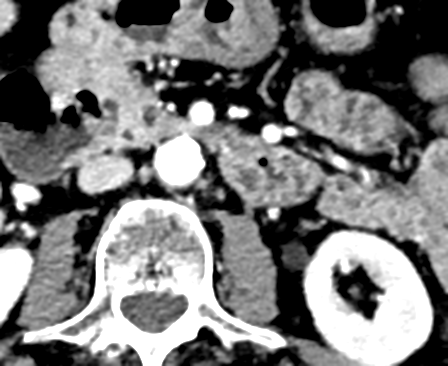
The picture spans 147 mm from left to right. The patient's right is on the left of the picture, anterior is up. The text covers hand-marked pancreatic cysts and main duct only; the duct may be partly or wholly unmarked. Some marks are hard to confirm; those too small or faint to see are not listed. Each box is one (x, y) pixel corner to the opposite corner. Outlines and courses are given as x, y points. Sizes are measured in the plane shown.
Abdominal CT after intravenous contrast, transverse slice, 3 mm thick, field limited to the pancreas and its surroundings, soft-tissue window.
- Cysts: A cystic lesion is seen in the pancreas; it measures about 7 x 4 mm here.
- Position: Cyst at (143, 105) to (154, 124).
- Impression: Pancreatic cystic lesion.